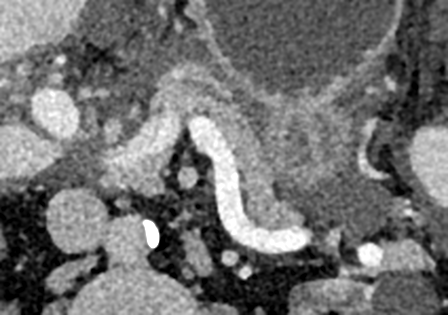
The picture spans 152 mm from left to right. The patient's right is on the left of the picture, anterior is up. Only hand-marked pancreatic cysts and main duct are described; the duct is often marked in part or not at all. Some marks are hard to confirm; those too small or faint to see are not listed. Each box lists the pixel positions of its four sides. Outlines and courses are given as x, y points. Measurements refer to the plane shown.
Abdominal CT, portal venous phase, axial slice, field limited to the pancreas and its surroundings, abdominal window (level 50, width 300 HU).
No pancreatic cyst is seen on this slice. The main pancreatic duct runs in this plane for about 20 mm, about 3 mm wide. Course of the main duct: (188, 81) (212, 92) (226, 102).